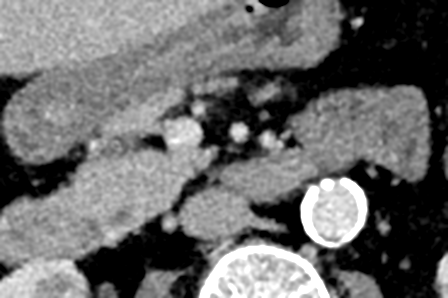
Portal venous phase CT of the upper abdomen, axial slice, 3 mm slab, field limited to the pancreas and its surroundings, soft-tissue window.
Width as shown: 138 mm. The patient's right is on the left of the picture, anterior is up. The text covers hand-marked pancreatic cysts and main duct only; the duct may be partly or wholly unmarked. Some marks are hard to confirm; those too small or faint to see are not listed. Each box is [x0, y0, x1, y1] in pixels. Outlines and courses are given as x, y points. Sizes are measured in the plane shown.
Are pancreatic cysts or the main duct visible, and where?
No pancreatic cyst is seen on this slice. The main pancreatic duct is cut across, about 3 mm in caliber. Main duct: (122, 214).